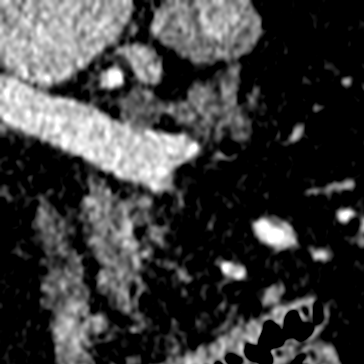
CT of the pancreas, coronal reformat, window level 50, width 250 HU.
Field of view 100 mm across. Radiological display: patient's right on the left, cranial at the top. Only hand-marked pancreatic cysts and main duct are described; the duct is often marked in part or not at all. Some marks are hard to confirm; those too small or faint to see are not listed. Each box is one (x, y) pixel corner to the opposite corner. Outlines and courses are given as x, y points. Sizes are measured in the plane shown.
Findings: This plane shows a cyst in the pancreas, about 1.2 x 1.0 cm. The edge of the cyst runs through 142,86 149,88 159,108 153,118 145,122 137,122 129,118 120,108 118,99 133,89.
Summary: Pancreatic cyst.